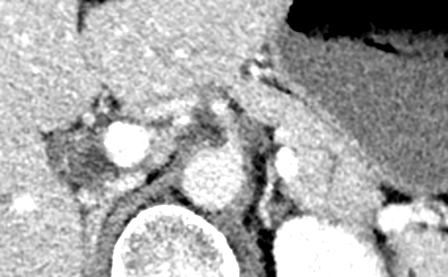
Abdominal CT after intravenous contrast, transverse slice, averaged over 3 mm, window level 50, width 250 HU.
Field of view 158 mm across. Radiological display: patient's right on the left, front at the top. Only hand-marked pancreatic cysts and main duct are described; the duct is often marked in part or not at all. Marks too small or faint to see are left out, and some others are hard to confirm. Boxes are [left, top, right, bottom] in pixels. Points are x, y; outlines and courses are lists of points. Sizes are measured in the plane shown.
No pancreatic cyst is seen on this slice. The main pancreatic duct runs in this plane for about 11 mm, about 3 mm wide. Course of the main duct: 330,180 333,157.